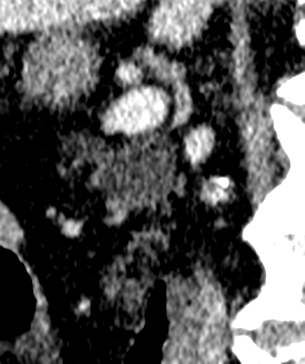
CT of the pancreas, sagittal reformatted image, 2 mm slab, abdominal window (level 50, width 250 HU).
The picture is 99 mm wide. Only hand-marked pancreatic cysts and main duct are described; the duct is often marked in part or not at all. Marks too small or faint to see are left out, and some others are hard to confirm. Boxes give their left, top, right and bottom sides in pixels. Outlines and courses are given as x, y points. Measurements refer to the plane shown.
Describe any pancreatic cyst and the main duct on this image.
Pancreatic cyst, about 27 x 20 mm in this plane. Its attenuation is about 5 HU. The edge of the cyst runs through (136, 148) (149, 149) (157, 153) (173, 155) (173, 172) (181, 183) (170, 188) (166, 192) (163, 200) (155, 201) (140, 209) (129, 209) (121, 204) (112, 202) (108, 198) (102, 185) (101, 171) (108, 168) (114, 161) (120, 160).